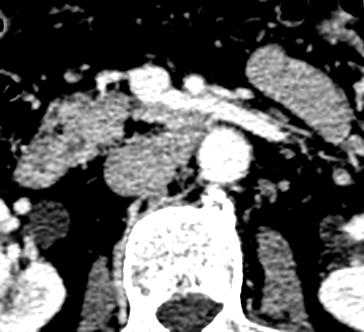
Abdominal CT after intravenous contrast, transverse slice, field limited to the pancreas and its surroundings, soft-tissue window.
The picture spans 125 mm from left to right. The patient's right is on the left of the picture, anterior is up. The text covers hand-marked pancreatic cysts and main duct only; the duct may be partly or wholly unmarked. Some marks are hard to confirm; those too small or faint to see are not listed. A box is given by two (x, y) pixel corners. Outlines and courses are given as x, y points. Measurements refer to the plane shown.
The main pancreatic duct is cut across, about 2 mm in diameter. Main duct at (77, 146).